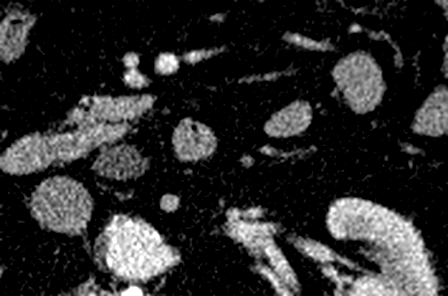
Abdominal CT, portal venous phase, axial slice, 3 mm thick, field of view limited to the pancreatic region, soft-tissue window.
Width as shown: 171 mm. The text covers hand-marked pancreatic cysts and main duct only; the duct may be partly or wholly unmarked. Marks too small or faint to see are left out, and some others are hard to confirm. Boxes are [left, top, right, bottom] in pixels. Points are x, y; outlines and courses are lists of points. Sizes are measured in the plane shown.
On this image: A cyst is seen in the pancreas; it measures about 2.3 x 1.5 cm here. Its attenuation is about 5 HU. The edge of the cyst runs through 124,141 138,146 149,157 150,161 146,172 136,179 129,179 124,182 109,180 94,174 91,170 91,165 100,149 100,145 102,142 108,142 116,145.
IMPRESSION: Cyst in the pancreas.